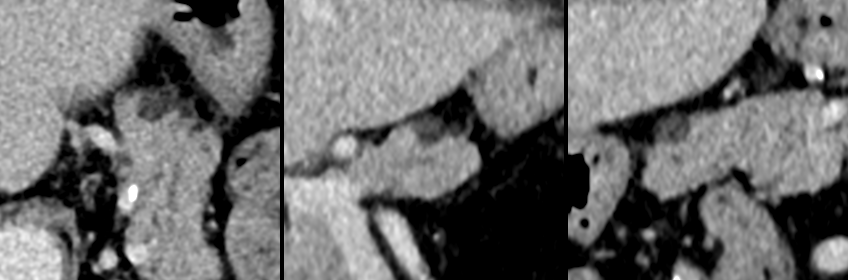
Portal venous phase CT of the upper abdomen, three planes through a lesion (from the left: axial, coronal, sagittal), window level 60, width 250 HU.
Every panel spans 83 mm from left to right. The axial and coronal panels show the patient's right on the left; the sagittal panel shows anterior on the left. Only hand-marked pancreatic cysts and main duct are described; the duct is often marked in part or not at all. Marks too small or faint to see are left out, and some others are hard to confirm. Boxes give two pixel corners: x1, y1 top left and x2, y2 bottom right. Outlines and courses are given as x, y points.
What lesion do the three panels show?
All three panels show a cystic lesion in the pancreas. Dimensions on these planes: 9 (transverse) x 10 (AP) x 10 (craniocaudal) mm. Its attenuation is about 10 HU. The main pancreatic duct is visible on the axial and sagittal panels, about 2 mm in caliber. The lesion lies about 3 mm from the main pancreatic duct. Outline of the cyst on the axial panel: 150,89 167,96 167,102 162,116 154,121 145,118 138,105 140,97. The edge of the cyst on the coronal panel runs through 426,115 438,117 441,128 445,134 441,140 430,146 421,145 415,133 415,127 420,119. Outline of the cyst on the sagittal panel: 674,112 679,114 689,124 688,133 686,137 677,144 660,142 656,137 659,122.